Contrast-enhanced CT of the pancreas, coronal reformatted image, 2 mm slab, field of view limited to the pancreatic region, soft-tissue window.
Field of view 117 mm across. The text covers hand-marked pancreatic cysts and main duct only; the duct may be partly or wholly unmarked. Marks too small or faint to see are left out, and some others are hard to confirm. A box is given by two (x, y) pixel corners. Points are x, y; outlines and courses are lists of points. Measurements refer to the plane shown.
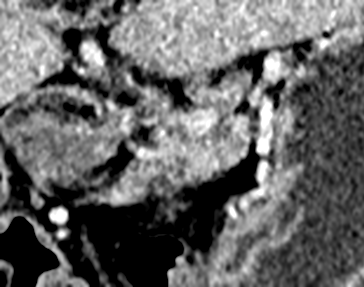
{"cysts": "This plane shows a cyst in the pancreas, about 6 x 4 mm.", "position": "Position of the cyst: (214, 121)-(227, 136).", "impression": "Pancreatic cyst."}